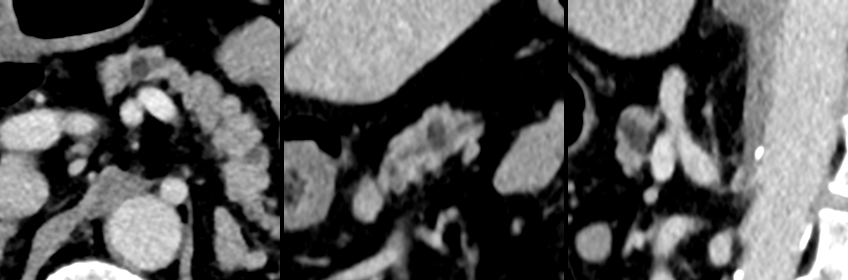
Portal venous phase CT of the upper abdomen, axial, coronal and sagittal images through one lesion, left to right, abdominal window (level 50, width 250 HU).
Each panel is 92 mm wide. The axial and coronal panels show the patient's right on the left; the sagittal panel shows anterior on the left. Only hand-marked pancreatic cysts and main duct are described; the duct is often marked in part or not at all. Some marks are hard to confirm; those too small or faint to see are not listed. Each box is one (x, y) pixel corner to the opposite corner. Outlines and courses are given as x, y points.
Description: All three panels show a cystic lesion in the pancreas. On these planes it measures about 6 mm transverse, 9 mm anteroposterior and 12 mm craniocaudal. Two further cystic lesions are also in view. The central lesion measures about 0 HU. The main duct can be seen on the axial and coronal panels, about 3 mm wide. Cyst on the axial panel at (131, 56) to (149, 78). Position of the cyst on the coronal panel: (427, 119) to (445, 149). Cyst on the sagittal panel at (619, 115) to (646, 152).
Summary: Pancreatic cystic lesion, up to 12 mm.